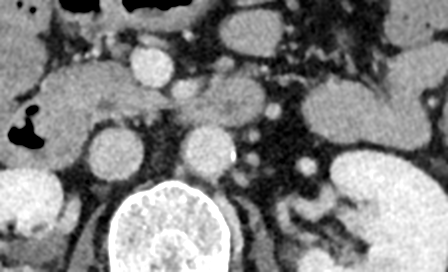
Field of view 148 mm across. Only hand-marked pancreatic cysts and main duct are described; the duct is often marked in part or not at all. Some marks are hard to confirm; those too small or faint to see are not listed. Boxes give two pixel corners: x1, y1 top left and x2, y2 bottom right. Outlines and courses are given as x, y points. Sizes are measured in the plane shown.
Abdominal CT after intravenous contrast, axial image, 3 mm slab, field of view limited to the pancreatic region, soft-tissue window.
{"cysts": "No pancreatic cyst is seen on this slice.", "main duct": "The main duct crosses this plane, about 4 mm in caliber.", "position": "Main duct at (103, 104).", "impression": "Main pancreatic duct up to about 4 mm in this view."}